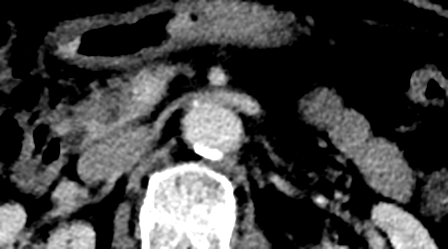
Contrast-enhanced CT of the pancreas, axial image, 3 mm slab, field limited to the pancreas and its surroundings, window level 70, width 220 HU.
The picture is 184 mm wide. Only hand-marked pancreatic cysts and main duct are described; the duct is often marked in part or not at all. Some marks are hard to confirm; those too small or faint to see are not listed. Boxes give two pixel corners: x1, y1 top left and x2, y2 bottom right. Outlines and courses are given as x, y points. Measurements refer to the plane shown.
FINDINGS: This slice does not pass through a cyst. The main duct crosses this plane, about 4 mm in caliber. Position of the main duct: (114, 111).
Summary: Main duct up to about 4 mm wide where seen.